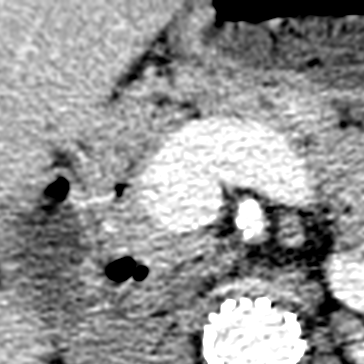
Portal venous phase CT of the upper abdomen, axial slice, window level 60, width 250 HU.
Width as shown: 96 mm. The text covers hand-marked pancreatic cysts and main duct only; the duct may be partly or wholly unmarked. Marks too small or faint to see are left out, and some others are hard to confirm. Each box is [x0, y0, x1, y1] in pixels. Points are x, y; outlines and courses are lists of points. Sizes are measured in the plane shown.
- Cysts: A cystic lesion is seen in the pancreas; it measures about 5 mm here.
- Main duct: The main duct crosses this plane, about 3 mm in diameter.
- Position: Position of the cyst: [152, 92, 169, 106]. Main duct at (265, 104).
- Impression: 5 mm cystic lesion in the pancreas. Main pancreatic duct up to about 3 mm in this view.